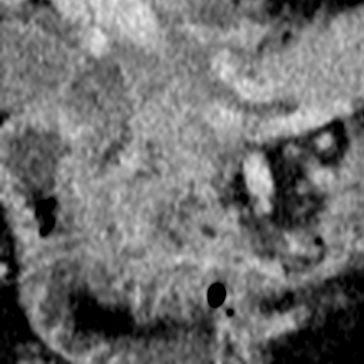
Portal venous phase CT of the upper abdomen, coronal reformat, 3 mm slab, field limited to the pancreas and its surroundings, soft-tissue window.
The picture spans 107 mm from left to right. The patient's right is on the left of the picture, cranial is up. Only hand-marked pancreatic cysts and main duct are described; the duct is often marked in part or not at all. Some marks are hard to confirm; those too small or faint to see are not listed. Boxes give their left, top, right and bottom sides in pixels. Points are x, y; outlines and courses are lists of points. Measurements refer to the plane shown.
Two pancreatic cystic lesions are seen on this plane. They are listed from left to right on the picture. The first measures about 13 by 7 mm. The second measures about 7 by 2 mm. The edge of the first cyst runs through (151, 153) (158, 155) (155, 162) (162, 169) (162, 172) (153, 176) (141, 177) (131, 186) (128, 185) (127, 182) (143, 165) (143, 159). Second cyst: left=187, top=188, right=202, bottom=206.